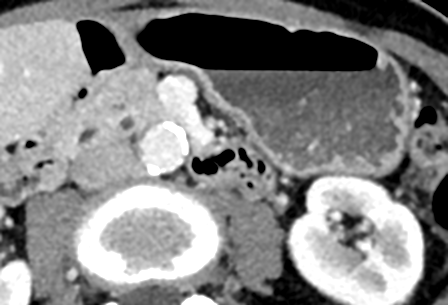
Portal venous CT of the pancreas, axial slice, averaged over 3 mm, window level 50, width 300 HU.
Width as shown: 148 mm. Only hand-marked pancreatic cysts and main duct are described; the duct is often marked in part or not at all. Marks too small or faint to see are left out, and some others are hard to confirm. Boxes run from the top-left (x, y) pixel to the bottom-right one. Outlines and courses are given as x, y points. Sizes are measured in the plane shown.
This slice does not pass through a cyst. The main duct is cut in two separate segments on this slice, 2 to 4 mm in caliber. First duct segment: (120, 107). Second duct segment: (127, 123).